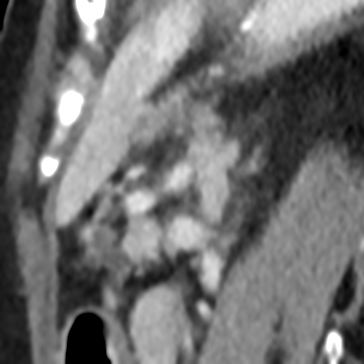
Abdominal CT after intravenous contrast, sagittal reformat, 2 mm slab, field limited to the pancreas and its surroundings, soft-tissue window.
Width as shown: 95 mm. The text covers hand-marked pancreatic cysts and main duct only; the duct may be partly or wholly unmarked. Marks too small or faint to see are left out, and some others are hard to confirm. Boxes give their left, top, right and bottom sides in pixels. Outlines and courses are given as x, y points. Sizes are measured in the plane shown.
Pancreatic cystic lesion, about 12 by 7 mm in this plane. Its attenuation is about 5 HU. Cyst: left=93, top=231, right=126, bottom=271.